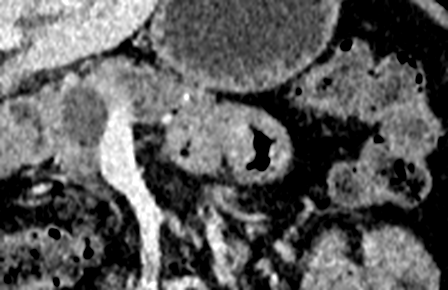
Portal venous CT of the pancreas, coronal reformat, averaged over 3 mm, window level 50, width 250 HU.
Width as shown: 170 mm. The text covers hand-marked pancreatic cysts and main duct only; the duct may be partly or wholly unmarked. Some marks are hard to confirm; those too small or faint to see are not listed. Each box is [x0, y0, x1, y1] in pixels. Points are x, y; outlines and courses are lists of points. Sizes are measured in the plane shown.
FINDINGS: This plane shows a cystic lesion in the pancreas, about 2.1 x 1.8 cm. Its attenuation is about 30 HU; the surrounding tissue measures about 85 HU. Position of the cyst: [61, 83, 108, 136].
Conclusion: Pancreatic cystic lesion.